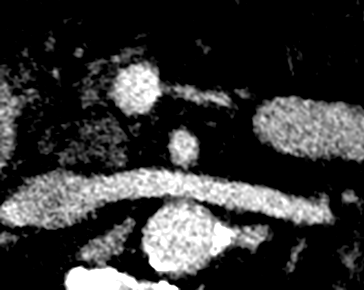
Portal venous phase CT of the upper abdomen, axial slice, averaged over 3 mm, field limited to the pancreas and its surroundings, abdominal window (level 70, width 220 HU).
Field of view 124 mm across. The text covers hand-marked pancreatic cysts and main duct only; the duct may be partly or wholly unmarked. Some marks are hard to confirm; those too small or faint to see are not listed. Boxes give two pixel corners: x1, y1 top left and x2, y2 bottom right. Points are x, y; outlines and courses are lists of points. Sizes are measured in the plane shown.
Description: This slice shows a cyst in the pancreas, about 14 by 6 mm. The edge of the cyst runs through 98,130 104,130 105,134 98,140 98,144 96,146 91,147 82,153 73,153 71,151 72,140 75,136 82,134 92,135.
Summary: Cyst in the pancreas.